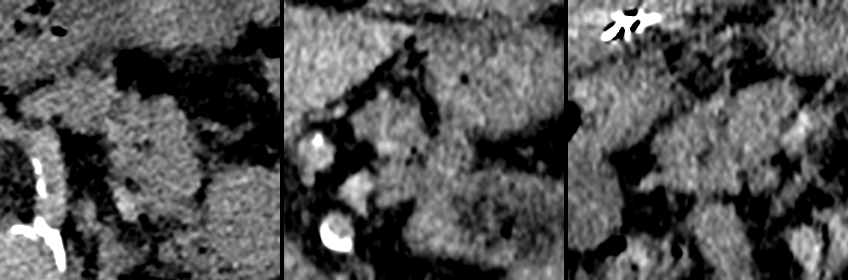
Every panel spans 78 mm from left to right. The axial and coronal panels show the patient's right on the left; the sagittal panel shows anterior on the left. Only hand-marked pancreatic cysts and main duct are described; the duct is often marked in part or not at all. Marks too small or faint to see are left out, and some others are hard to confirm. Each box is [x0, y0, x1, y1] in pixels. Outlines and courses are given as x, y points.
Contrast-enhanced CT of the pancreas, three planes through a lesion (from the left: axial, coronal, sagittal), abdominal window (level 70, width 220 HU).
Pancreatic cyst, seen in three planes. Dimensions on these planes: 5 (transverse) x 3 (AP) x 6 (craniocaudal) mm. The main duct can be seen on the axial panel, about 3 mm in diameter. The lesion lies about 4 mm from the main pancreatic duct. Cyst on the axial panel: (145, 144). Position of the cyst on the coronal panel: [407, 149, 425, 170]. Position of the cyst on the sagittal panel: [697, 150, 706, 167].